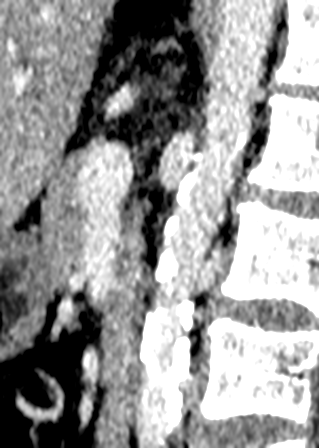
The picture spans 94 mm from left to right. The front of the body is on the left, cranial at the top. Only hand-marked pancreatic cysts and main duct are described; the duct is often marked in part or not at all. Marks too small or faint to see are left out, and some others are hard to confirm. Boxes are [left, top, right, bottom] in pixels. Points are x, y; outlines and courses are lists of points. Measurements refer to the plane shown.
Portal venous CT of the pancreas, sagittal reformatted image, averaged over 2 mm, field limited to the pancreas and its surroundings, abdominal window (level 70, width 220 HU).
FINDINGS: The main pancreatic duct is cut across, about 2 mm wide. Position of the main duct: (69, 210).
Conclusion: Main duct up to about 2 mm wide where seen.